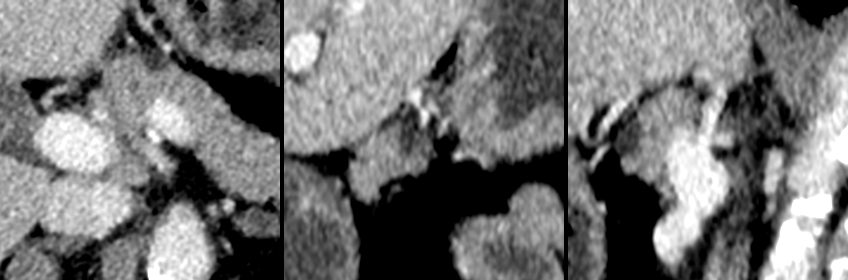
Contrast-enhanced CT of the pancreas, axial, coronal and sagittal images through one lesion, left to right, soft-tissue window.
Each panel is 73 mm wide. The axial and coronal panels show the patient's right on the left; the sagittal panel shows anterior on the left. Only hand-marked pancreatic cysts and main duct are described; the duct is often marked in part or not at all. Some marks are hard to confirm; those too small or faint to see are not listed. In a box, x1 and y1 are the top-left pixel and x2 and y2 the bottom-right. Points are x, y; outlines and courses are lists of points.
Findings: The three planes cross in a pancreatic cystic lesion. Dimensions on these planes: 6 (transverse) x 7 (AP) x 9 (craniocaudal) mm. Cyst on the axial panel at x1=143 y1=49 x2=166 y2=73. Position of the cyst on the coronal panel: x1=398 y1=126 x2=421 y2=157. Cyst on the sagittal panel: x1=616 y1=123 x2=642 y2=155.
IMPRESSION: 9 mm cystic lesion in the pancreas.